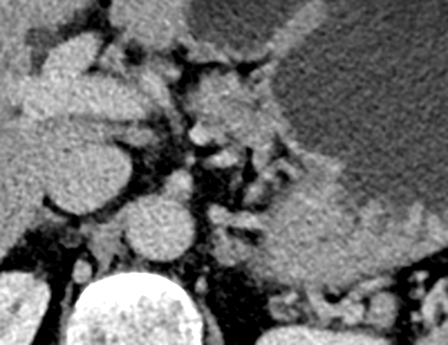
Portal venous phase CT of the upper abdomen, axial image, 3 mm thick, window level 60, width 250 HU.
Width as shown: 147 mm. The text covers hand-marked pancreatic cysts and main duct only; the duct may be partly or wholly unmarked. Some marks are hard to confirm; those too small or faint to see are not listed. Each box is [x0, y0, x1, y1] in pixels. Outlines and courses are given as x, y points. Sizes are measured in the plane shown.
Findings: This slice does not pass through a cyst. The main pancreatic duct is cut across, about 3 mm wide. Main duct: (247, 105).
Summary: Main pancreatic duct up to about 3 mm in this view.